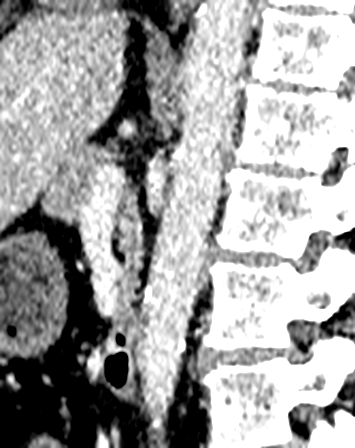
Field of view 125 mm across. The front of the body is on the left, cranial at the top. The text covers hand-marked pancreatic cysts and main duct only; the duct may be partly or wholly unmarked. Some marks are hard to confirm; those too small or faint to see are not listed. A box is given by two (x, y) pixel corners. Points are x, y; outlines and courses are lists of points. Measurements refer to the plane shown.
Abdominal CT, portal venous phase, sagittal reformatted image, field of view limited to the pancreatic region, soft-tissue window.
Findings: This plane does not pass through a cyst. The main pancreatic duct is cut across, about 3 mm in caliber. Main duct: (85, 174).
Conclusion: Main pancreatic duct up to about 3 mm in this view.